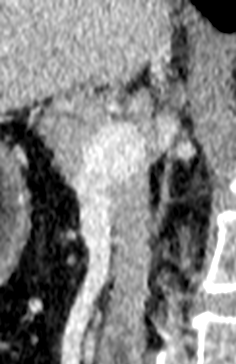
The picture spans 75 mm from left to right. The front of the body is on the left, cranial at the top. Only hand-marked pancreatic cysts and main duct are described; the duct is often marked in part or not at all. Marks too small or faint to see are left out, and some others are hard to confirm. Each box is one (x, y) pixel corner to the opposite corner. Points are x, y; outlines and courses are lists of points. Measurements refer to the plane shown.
Abdominal CT after intravenous contrast, sagittal reformatted image, field of view limited to the pancreatic region, soft-tissue window.
On this image: A cystic lesion is seen in the pancreas; it measures about 3 mm here. Cyst: (70, 115).
IMPRESSION: Cystic lesion in the pancreas.